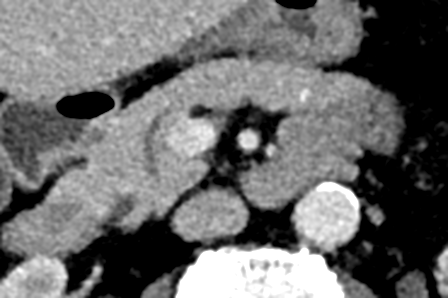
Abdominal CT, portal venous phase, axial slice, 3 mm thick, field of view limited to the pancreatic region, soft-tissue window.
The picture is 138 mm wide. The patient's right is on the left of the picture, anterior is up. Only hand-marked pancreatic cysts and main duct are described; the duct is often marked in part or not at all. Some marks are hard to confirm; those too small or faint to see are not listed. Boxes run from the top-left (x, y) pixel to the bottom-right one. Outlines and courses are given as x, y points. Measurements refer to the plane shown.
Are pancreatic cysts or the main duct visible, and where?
This slice does not pass through a cyst. A 25 mm stretch of the main pancreatic duct lies in the plane, about 3 mm in diameter. Course of the main duct: 152,171 149,134 166,112.